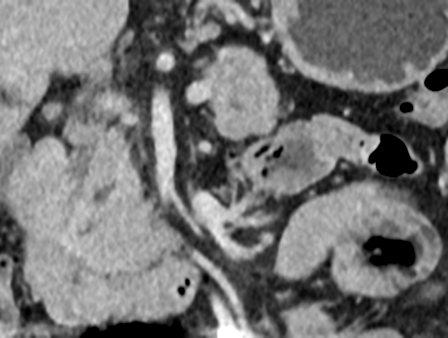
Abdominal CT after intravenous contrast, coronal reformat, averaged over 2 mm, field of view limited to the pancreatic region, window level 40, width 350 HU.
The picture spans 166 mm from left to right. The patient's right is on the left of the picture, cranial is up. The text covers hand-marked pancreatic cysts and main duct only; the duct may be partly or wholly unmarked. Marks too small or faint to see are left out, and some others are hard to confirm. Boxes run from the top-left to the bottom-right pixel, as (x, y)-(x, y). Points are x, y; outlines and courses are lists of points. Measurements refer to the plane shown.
There is a pancreatic cystic lesion, measuring about 8 x 5 mm on this plane. The main pancreatic duct is cut across, about 3 mm in caliber. Outline of the cyst: (107, 186) (111, 187) (107, 196) (101, 202) (96, 202) (93, 198) (95, 190) (97, 188) (103, 188). Position of the main duct: (236, 105).